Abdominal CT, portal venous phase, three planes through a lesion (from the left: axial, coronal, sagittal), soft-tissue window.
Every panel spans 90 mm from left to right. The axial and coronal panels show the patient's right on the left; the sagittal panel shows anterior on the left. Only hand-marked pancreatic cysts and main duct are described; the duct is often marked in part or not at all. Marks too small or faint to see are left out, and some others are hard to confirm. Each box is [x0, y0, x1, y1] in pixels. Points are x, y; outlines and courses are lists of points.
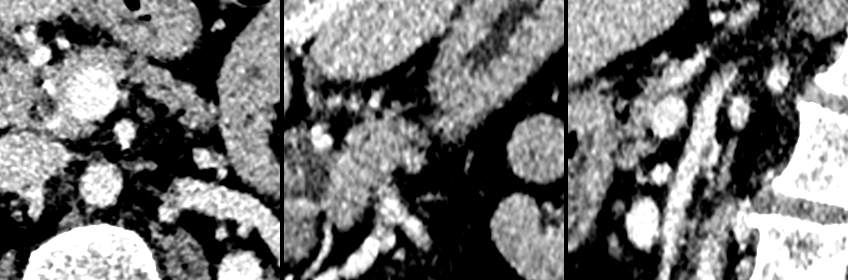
FINDINGS: All three panels show a cyst in the pancreas. Here it spans about 4 mm from side to side, 4 mm from front to back and 3 mm from top to bottom. The main pancreatic duct is visible on the axial panel, about 2 mm wide. Cyst on the axial panel: (127, 62). Position of the cyst on the coronal panel: (411, 142). Position of the cyst on the sagittal panel: (628, 139).
IMPRESSION: Pancreatic cyst, up to 4 mm.